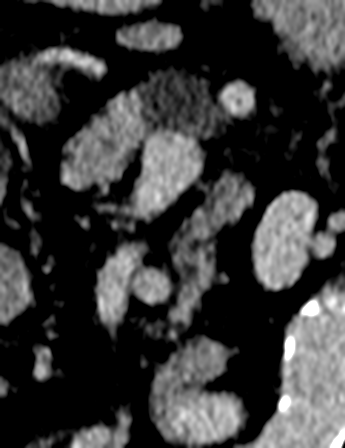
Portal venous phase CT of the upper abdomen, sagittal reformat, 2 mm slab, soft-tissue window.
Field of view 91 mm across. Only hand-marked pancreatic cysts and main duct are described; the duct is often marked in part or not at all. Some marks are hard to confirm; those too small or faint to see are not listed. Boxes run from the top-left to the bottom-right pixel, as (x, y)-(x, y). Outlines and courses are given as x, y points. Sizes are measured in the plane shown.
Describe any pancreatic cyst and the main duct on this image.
There is a pancreatic cyst, measuring about 25 x 19 mm on this plane. It measures about 5 HU. Outline of the cyst: (166, 64) (171, 65) (181, 75) (203, 76) (210, 81) (209, 101) (212, 105) (221, 107) (225, 113) (225, 127) (220, 135) (209, 140) (196, 141) (177, 132) (152, 128) (141, 118) (140, 99) (146, 88) (149, 75) (155, 69).